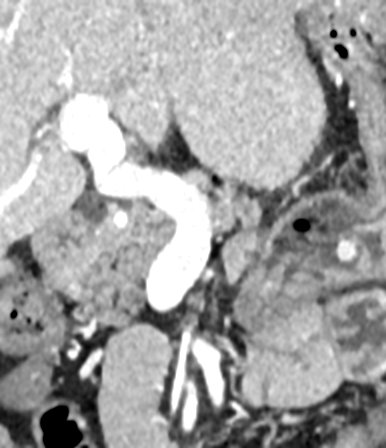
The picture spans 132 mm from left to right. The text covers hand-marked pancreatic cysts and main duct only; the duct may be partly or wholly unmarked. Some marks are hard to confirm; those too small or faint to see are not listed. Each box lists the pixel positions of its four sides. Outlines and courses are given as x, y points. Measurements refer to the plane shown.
Contrast-enhanced CT of the pancreas, coronal reconstruction, abdominal window (level 40, width 350 HU).
FINDINGS: There is a pancreatic cyst, measuring about 4 mm on this plane. The main duct is cut in two separate segments on this plane, about 3 mm in caliber. Cyst: (114, 263). Position of the first duct segment: (154, 225). Position of the second duct segment: (213, 197).
Summary: Pancreatic cyst, up to 4 mm. Main duct up to about 3 mm wide where seen.